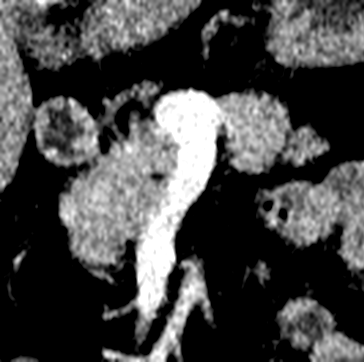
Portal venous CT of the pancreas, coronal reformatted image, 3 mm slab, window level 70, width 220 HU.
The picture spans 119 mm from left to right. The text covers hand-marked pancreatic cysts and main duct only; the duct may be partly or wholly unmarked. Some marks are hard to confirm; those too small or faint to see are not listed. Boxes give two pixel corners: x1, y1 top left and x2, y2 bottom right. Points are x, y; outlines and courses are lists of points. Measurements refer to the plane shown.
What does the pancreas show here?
There is a pancreatic cyst, measuring about 5 mm on this plane. Cyst: (157, 176).